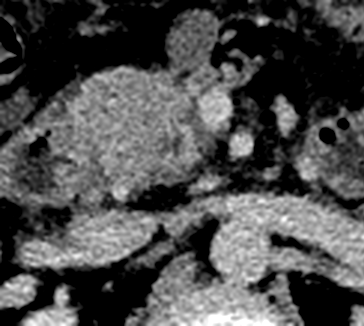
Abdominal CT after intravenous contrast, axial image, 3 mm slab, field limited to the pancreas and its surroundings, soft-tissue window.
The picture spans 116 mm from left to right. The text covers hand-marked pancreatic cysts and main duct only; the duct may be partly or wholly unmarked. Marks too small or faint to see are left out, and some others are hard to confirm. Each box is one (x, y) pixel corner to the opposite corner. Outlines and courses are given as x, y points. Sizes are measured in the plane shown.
Findings: This slice shows a cystic lesion in the pancreas, about 6 x 5 mm. Position of the cyst: (163, 140) to (180, 155).
Summary: Cystic lesion in the pancreas.